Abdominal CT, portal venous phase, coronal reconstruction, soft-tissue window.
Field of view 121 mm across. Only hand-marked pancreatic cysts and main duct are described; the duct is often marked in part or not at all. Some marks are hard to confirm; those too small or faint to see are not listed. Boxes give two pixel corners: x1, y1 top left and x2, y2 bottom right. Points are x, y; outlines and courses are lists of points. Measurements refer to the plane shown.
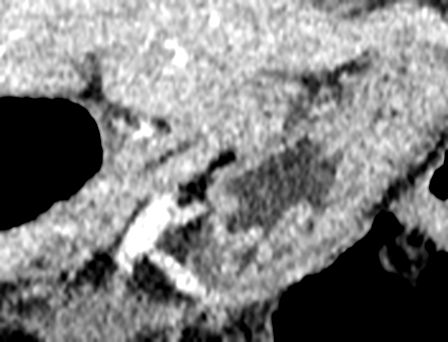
FINDINGS: No pancreatic cyst is seen on this plane. The main duct is cut in two separate segments on this plane, about 2 mm wide. Course of the first duct segment: 142,172 159,162 186,145. Second duct segment: (267, 114).
Summary: Main duct up to about 2 mm wide where seen.